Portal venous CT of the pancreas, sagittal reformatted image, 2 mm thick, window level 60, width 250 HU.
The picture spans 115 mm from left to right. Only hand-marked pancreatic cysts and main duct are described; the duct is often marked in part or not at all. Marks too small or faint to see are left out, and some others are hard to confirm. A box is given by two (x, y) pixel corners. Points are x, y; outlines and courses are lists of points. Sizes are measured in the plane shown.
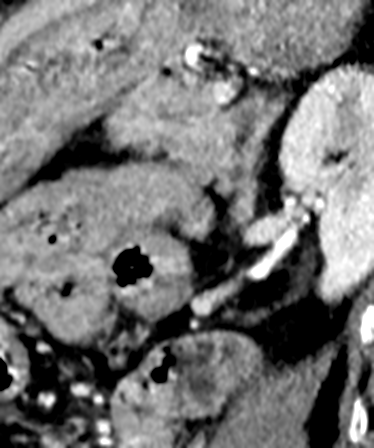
- Cysts: This plane does not pass through a cyst.
- Main duct: The main duct crosses this plane, about 3 mm wide.
- Position: Main duct: (178, 117).
- Impression: Main pancreatic duct up to about 3 mm in this view.